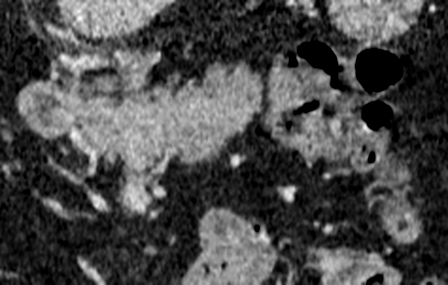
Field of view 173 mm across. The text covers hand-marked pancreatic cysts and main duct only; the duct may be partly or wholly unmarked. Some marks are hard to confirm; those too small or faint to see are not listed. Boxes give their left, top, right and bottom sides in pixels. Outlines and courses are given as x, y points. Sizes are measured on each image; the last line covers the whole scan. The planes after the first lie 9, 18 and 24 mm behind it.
Abdominal CT after intravenous contrast, series of 4 coronal images, anterior to posterior, soft-tissue window.
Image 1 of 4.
Pancreatic cyst, about 4 mm in this plane. The main duct crosses this plane, about 2 mm in diameter. Cyst: (250, 96). Main duct at (113, 128).
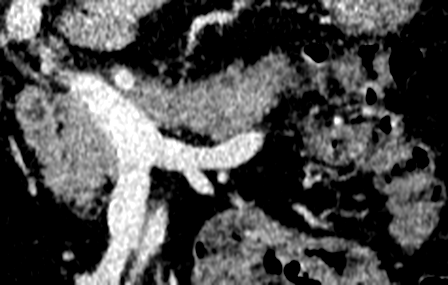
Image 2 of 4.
A cyst is seen in the pancreas; it measures about 9 x 4 mm here. The edge of the cyst runs through (50, 78) (65, 87) (66, 92) (61, 95) (53, 92) (48, 83) (48, 80).
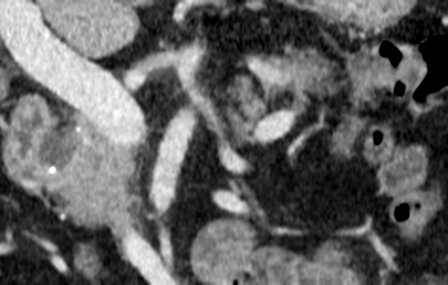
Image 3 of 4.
No pancreatic cyst is seen on this plane. The main pancreatic duct is cut across, about 3 mm wide. Position of the main duct: (97, 159).
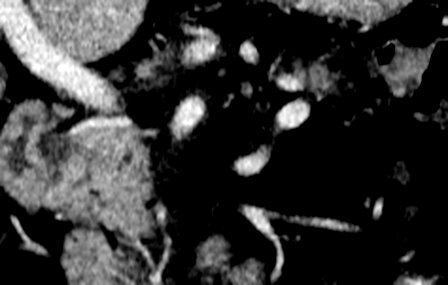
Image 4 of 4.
No pancreatic cyst is seen on this plane. The main pancreatic duct is cut across, about 3 mm in diameter. Main duct: (88, 174).
IMPRESSION: Two pancreatic cysts; the largest measures up to 10 mm. The main duct measures up to about 3 mm.